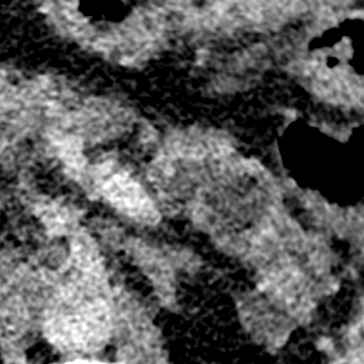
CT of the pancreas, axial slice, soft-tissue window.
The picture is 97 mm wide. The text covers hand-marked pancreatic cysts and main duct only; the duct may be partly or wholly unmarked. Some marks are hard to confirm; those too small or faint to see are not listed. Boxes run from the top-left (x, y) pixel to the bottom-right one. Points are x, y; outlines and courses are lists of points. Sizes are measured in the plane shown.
Description: Two pancreatic cystic lesions are seen on this slice. From left to right on the picture: The first measures about 2.8 x 2.0 cm. The second is about 15 by 11 mm. The attenuation of the second is about 10 HU. The edge of the first cyst runs through 204,161 210,162 221,171 240,170 258,175 267,184 267,209 259,224 249,229 239,241 233,241 227,235 218,236 213,231 207,219 202,201 206,191 204,186 197,190 192,202 179,206 173,203 168,185 175,172 175,164 200,164. Outline of the second cyst: 259,293 264,293 271,300 279,301 284,309 295,319 293,326 272,339 259,339 255,336 246,321 247,313 241,307 245,299.
IMPRESSION: Two pancreatic cysts in this view.